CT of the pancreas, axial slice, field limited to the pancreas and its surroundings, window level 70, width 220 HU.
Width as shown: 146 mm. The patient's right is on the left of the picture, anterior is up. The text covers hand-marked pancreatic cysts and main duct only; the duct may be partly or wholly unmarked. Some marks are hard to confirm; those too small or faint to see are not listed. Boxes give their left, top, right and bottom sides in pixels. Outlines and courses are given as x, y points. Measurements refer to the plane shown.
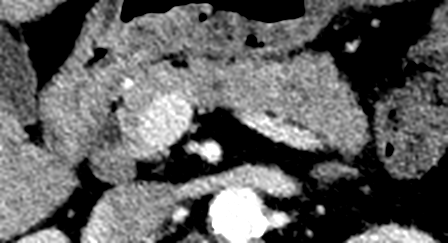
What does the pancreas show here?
This slice does not pass through a cyst. The main duct crosses this plane, about 2 mm in diameter. Main duct: (217, 85).